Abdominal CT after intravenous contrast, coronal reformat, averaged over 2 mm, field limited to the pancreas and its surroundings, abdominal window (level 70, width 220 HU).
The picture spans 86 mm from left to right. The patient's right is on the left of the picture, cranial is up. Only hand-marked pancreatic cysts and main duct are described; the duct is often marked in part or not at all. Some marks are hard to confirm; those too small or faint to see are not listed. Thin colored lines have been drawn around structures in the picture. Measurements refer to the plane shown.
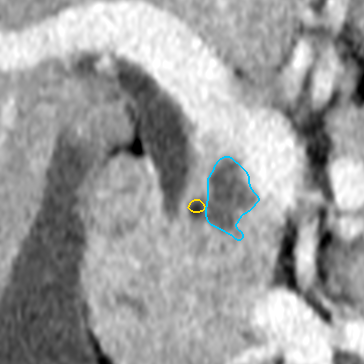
On this image: The blue outline marks a pancreatic cyst. The structure outlined in yellow is the main pancreatic duct. Pancreatic cystic lesion, about 20 x 12 mm in this plane. It measures about 50 HU. The main duct crosses this plane, about 3 mm wide.
IMPRESSION: Pancreatic cystic lesion, up to 20 mm. Main pancreatic duct up to about 3 mm in this view.